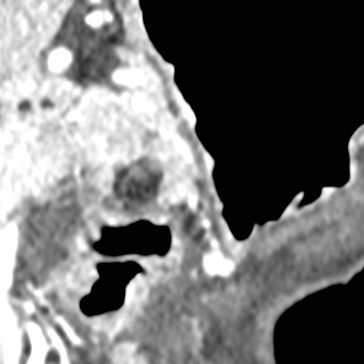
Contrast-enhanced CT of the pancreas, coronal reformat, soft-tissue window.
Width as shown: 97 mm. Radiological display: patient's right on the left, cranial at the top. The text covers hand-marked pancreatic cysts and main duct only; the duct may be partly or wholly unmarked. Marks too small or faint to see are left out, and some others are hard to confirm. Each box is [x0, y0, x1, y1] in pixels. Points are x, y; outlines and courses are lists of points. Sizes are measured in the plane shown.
On this image: There are two pancreatic cystic lesions in view. From left to right on the picture: The first is about 5 mm. The second is about 14 by 11 mm. The second lies about 4 mm from the main duct. The main pancreatic duct meets this plane in two places, about 3 mm in diameter. First cyst at (24, 104). Second cyst: [113, 158, 162, 205]. Position of the first duct segment: (45, 102). Position of the second duct segment: (150, 135).
Summary: Two pancreatic cysts in this view. Main duct up to about 3 mm wide where seen.